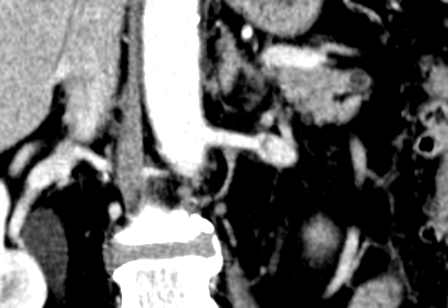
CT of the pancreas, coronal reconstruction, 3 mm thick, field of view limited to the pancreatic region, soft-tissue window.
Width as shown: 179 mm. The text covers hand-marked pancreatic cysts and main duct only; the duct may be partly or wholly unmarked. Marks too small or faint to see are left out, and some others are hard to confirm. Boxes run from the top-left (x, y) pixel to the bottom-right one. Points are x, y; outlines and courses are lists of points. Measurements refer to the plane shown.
Description: This plane shows a cystic lesion in the pancreas, about 9 x 7 mm. It measures about 10 HU. Cyst at (350, 67) to (367, 89).
Summary: Pancreatic cystic lesion.